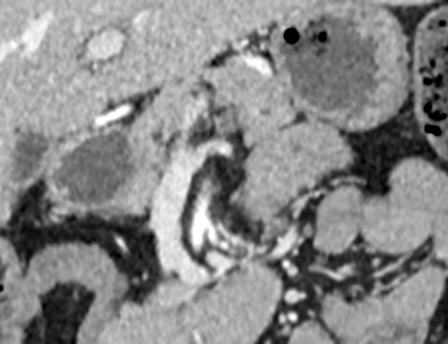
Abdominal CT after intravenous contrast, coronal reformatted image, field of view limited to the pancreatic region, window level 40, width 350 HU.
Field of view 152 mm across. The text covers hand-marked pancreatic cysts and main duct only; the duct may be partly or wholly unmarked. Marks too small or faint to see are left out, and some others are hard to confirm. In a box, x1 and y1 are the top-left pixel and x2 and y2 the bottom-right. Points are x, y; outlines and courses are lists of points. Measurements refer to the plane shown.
No pancreatic cyst is seen on this plane. The main pancreatic duct meets this plane in two places, about 3 mm in caliber. Position of the first duct segment: (156, 136). Second duct segment: (265, 111).